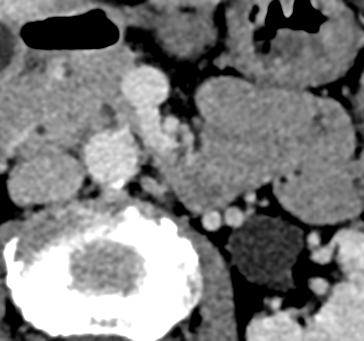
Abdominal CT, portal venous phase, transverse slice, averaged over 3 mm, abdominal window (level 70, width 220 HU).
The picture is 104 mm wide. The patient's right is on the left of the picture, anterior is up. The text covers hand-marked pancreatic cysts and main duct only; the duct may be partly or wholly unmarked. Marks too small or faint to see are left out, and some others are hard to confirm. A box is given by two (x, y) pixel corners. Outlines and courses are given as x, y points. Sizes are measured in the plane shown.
Pancreatic cystic lesion, about 7 by 3 mm in this plane. Cyst: (102, 104)-(115, 127).